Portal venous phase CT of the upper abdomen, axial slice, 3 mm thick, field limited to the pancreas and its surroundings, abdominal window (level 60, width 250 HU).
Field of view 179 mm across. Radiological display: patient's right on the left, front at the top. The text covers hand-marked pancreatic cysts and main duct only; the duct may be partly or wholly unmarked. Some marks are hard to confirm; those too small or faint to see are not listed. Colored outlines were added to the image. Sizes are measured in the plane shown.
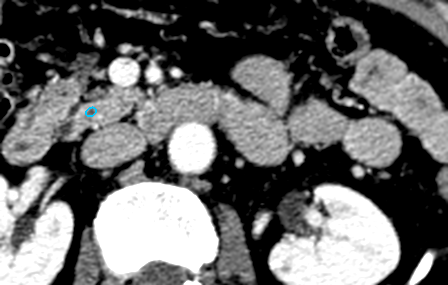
Findings: The blue outline marks the main pancreatic duct. This slice does not pass through a cyst. The main duct crosses this plane, about 3 mm in diameter.
Summary: Main duct up to about 3 mm wide where seen.